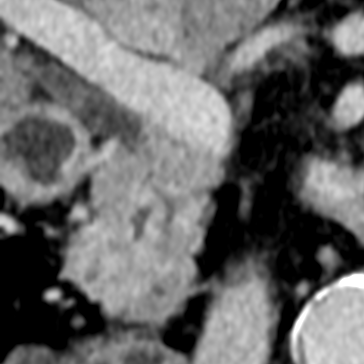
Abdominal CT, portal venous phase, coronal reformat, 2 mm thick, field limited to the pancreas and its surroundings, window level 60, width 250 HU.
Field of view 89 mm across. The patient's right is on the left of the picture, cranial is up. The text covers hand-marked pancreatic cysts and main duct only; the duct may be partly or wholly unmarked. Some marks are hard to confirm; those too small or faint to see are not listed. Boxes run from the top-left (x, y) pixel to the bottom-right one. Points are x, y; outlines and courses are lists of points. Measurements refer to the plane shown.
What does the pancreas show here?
A cystic lesion is seen in the pancreas; it measures about 8 x 3 mm here. The distance from it to the main pancreatic duct is about 4 mm. An 8 mm stretch of the main pancreatic duct lies in the plane, about 2 mm in caliber. Position of the cyst: (133, 207) to (147, 238). The main duct runs through 167,198 168,218.